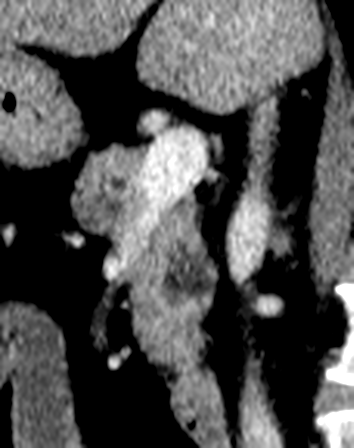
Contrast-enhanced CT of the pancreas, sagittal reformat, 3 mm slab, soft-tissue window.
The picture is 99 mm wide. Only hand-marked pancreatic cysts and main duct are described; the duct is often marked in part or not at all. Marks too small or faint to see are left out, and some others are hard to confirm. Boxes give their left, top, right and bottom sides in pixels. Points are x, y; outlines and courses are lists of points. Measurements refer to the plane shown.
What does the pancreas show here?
A cyst is seen in the pancreas; it measures about 1.8 x 1.4 cm here. Its attenuation is about 20 HU. The main pancreatic duct is cut across, about 3 mm wide. Position of the cyst: left=163, top=240, right=212, bottom=305. Main duct: (118, 183).